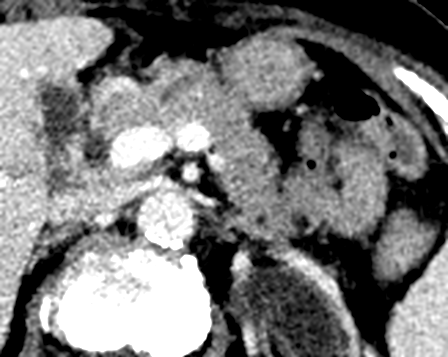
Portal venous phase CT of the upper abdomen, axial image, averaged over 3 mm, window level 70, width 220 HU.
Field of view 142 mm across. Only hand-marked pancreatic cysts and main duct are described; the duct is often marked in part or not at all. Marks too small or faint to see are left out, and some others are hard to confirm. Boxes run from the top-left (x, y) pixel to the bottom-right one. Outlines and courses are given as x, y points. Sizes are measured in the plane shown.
No pancreatic cyst is seen on this slice. The main pancreatic duct runs in this plane for about 8 mm, about 3 mm in diameter. Course of the main duct: 166,95 178,84.